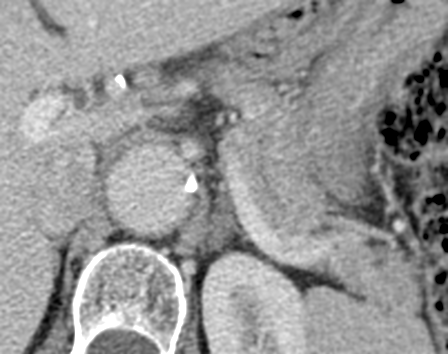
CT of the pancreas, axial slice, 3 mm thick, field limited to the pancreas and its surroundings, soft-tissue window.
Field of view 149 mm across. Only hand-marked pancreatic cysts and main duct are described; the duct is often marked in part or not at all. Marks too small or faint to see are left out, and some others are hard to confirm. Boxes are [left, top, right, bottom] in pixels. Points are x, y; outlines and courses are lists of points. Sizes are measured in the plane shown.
{"cysts": "No pancreatic cyst is seen on this slice.", "main duct": "The main pancreatic duct meets this plane in three places, about 3 mm in caliber.", "position": "Position of the first duct segment: (262, 140). Course of the second duct segment: 261,157 266,181 274,197. Third duct segment: (281, 206).", "impression": "Main duct up to about 3 mm wide where seen."}